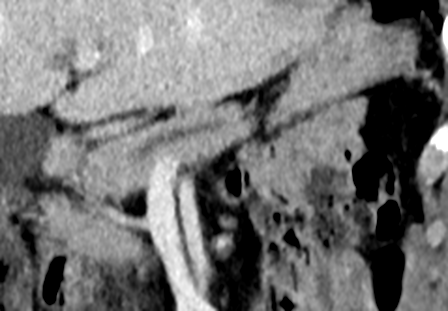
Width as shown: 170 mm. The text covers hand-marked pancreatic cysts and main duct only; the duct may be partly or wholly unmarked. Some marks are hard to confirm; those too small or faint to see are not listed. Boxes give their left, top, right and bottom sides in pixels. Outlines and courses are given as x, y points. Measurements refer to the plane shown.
Portal venous phase CT of the upper abdomen, coronal reformat, averaged over 2 mm, soft-tissue window.
The main duct can be followed for about 35 mm on this plane, about 5 mm in diameter. Course of the main duct: (139, 154) (157, 140) (178, 133) (200, 128) (219, 123).